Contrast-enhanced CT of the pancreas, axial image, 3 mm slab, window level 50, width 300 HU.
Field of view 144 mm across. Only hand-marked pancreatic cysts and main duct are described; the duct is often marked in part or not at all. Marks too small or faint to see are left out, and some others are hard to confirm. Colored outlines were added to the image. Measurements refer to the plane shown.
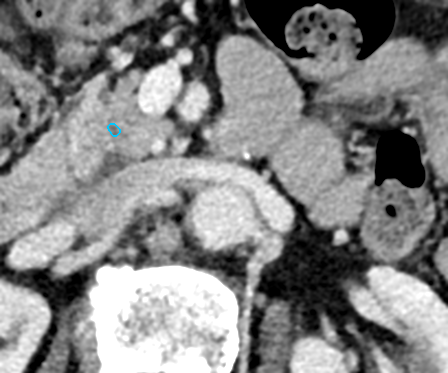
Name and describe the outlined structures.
The structure outlined in blue is the main pancreatic duct. This slice does not pass through a cyst. The main duct crosses this plane, about 3 mm in diameter.